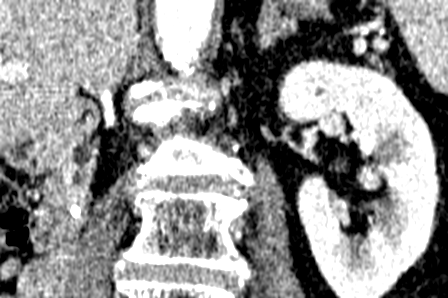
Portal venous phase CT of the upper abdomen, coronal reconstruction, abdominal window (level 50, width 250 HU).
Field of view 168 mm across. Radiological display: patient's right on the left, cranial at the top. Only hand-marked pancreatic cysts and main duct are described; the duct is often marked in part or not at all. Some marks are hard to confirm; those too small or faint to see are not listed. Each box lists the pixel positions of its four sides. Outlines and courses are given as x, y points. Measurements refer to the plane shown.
- Cysts: This plane does not pass through a cyst.
- Main duct: The main duct crosses this plane, about 4 mm in diameter.
- Position: Position of the main duct: (76, 178).
- Impression: Main duct up to about 4 mm wide where seen.